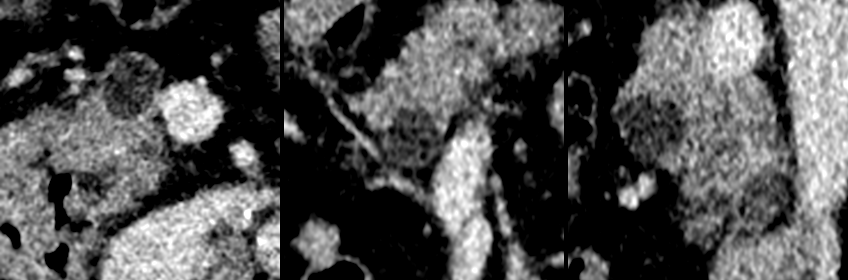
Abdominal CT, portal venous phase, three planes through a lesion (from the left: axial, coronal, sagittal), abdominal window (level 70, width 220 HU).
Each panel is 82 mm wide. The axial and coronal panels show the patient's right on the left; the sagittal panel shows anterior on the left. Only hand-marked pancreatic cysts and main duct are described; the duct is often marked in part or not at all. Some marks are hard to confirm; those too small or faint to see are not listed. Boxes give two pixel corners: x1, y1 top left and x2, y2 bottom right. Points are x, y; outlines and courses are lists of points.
The three planes cross in a pancreatic cystic lesion. Dimensions on these planes: 17 (transverse) x 22 (AP) x 20 (craniocaudal) mm. Volume: about 3 mL. Three further cystic lesions are also in view. The central lesion measures about 5 HU. Cyst on the axial panel: x1=102 y1=57 x2=159 y2=119. Cyst on the coronal panel at x1=388 y1=106 x2=440 y2=163. Cyst on the sagittal panel at x1=614 y1=91 x2=687 y2=157.